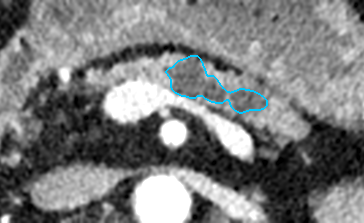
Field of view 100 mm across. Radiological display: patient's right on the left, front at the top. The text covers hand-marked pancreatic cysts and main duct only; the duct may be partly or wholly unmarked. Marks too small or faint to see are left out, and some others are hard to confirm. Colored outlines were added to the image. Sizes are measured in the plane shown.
Abdominal CT after intravenous contrast, axial image, field of view limited to the pancreatic region, abdominal window (level 40, width 350 HU).
The structure outlined in blue is a cystic lesion of the pancreas. A cyst is seen in the pancreas; it measures about 29 by 11 mm here. It measures about 20 HU, against about 90 HU in the tissue around it.